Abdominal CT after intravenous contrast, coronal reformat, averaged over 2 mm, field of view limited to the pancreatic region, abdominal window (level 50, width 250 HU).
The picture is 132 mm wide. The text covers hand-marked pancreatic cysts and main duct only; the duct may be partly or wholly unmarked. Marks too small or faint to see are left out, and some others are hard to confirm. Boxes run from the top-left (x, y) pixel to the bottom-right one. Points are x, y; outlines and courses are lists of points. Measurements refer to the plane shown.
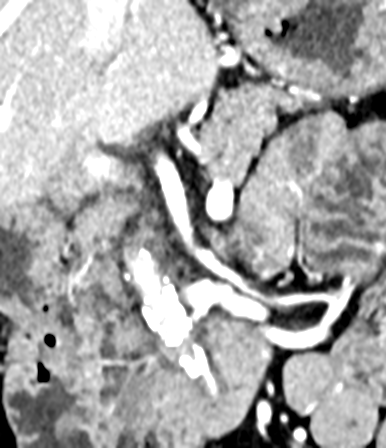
Description: No pancreatic cyst is seen on this plane. The main pancreatic duct is cut across, about 2 mm in diameter. Position of the main duct: (228, 121).
Conclusion: Main pancreatic duct up to about 2 mm in this view.